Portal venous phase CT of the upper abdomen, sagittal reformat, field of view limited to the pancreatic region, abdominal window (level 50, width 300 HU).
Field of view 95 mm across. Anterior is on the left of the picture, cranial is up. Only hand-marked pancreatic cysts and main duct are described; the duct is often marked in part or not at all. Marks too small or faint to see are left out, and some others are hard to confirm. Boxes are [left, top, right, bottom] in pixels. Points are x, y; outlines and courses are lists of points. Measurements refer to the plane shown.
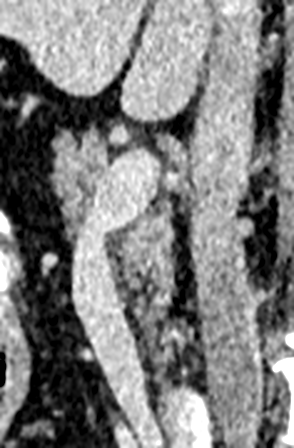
No pancreatic cyst is seen on this plane. The main pancreatic duct is cut across, about 3 mm in diameter. Main duct at (79, 182).